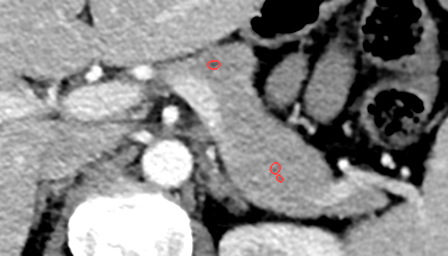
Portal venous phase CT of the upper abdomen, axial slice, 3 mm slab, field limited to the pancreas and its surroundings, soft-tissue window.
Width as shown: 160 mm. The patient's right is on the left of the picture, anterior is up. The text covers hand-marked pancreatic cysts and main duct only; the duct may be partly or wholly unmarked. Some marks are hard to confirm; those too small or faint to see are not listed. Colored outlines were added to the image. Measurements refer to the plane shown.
The structure outlined in red is the main pancreatic duct. The main duct is cut in two separate segments on this slice, about 3 mm in caliber.